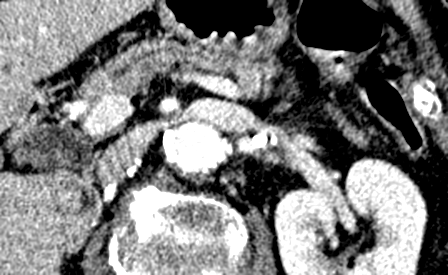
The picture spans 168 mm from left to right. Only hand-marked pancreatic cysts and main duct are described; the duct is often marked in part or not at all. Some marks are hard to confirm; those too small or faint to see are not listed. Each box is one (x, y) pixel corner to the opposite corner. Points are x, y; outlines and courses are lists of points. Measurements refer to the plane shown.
Abdominal CT after intravenous contrast, axial image, field of view limited to the pancreatic region, soft-tissue window.
FINDINGS: This slice does not pass through a cyst. The main duct can be followed for about 20 mm on this slice, about 3 mm wide. The main duct runs through 116,74 134,60 155,51.
Impression: Main duct up to about 3 mm wide where seen.